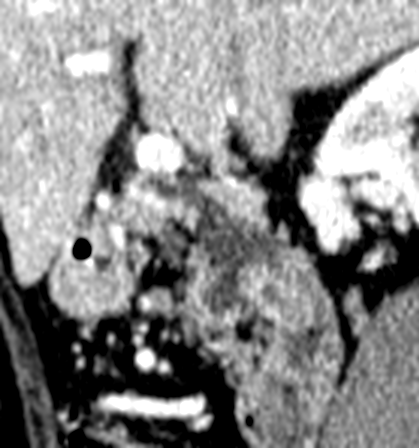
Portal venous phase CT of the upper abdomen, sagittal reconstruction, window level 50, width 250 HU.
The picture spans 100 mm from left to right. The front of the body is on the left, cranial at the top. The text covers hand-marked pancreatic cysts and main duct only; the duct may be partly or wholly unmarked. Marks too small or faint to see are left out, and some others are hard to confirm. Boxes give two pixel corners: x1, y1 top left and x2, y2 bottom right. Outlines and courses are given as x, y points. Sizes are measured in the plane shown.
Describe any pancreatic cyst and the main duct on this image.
Two pancreatic cystic lesions are seen on this plane. They are listed from left to right on the picture. The first is about 9 by 6 mm. The second is about 17 x 10 mm. The second measures about 10 HU, against about 55 HU in the tissue around it. The edge of the first cyst runs through 167,235 172,235 181,240 180,266 176,271 159,255 160,240. The edge of the second cyst runs through 217,230 261,231 271,241 270,254 267,259 256,261 243,271 221,271 204,254 211,236.